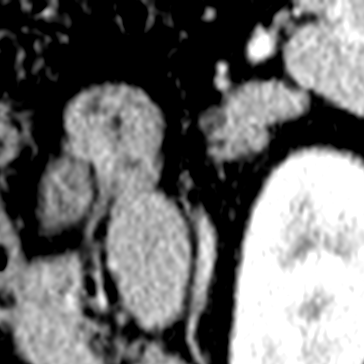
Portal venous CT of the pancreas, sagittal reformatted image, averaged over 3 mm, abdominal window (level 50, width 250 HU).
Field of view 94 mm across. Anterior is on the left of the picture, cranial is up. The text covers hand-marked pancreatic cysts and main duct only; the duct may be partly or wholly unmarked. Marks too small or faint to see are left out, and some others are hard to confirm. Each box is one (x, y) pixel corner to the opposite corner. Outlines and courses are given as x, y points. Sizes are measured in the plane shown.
On this image: A cystic lesion is seen in the pancreas; it measures about 8 x 6 mm here. It measures about 15 HU. Cyst: (200, 107) to (224, 134).
Summary: Cystic lesion in the pancreas.